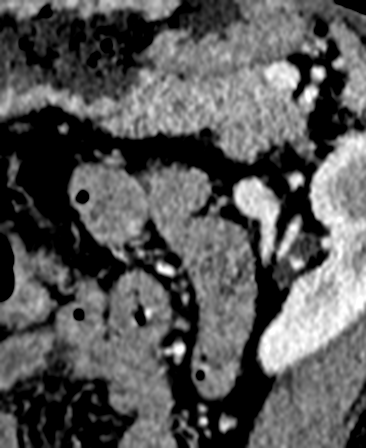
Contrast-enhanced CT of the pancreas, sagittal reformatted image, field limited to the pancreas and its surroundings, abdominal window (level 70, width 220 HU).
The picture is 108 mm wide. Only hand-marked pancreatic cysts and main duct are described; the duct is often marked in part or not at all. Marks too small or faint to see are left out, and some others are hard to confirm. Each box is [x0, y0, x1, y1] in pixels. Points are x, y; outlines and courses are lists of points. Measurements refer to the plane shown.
No pancreatic cyst is seen on this plane. The main duct crosses this plane, about 3 mm in caliber. Main duct at (178, 108).